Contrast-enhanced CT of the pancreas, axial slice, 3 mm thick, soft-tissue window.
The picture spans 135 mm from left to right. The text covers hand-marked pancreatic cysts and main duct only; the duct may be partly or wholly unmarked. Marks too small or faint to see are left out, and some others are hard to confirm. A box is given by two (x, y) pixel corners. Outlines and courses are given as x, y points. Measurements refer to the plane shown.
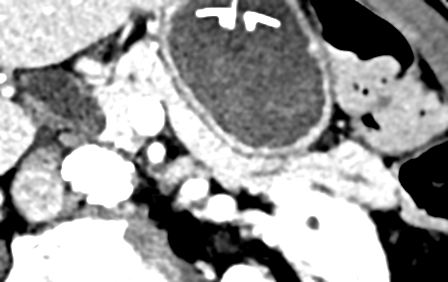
{"cysts": "No pancreatic cyst is seen on this slice.", "main duct": "The main duct is cut in three separate segments on this slice, about 3 mm in caliber.", "position": "First duct segment: (132, 77). The second duct segment runs through (258, 174) (275, 171). Position of the third duct segment: (358, 178).", "impression": "Main pancreatic duct up to about 3 mm in this view."}